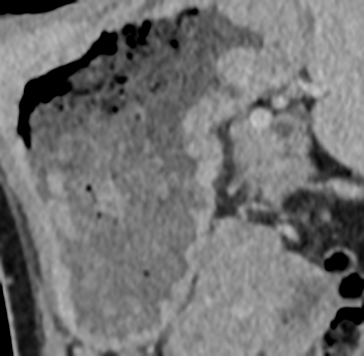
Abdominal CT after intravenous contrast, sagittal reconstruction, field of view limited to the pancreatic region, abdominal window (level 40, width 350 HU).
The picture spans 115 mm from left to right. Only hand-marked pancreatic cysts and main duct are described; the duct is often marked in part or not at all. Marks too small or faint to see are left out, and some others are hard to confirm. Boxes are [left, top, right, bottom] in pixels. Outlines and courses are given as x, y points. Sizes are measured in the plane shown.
{"cysts": "This plane shows a cyst in the pancreas, about 6 x 5 mm.", "position": "Position of the cyst: [283, 141, 296, 155].", "impression": "Cyst in the pancreas."}